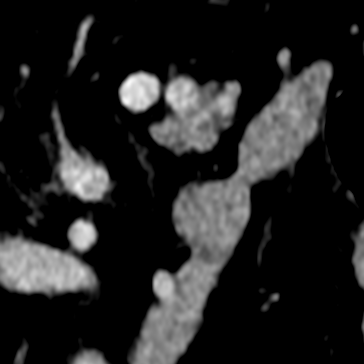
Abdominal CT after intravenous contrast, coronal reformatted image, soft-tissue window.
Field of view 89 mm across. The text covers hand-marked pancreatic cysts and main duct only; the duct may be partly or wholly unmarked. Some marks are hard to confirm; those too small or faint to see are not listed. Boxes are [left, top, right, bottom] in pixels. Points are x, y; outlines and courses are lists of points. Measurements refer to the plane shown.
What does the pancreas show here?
There is a pancreatic cystic lesion, measuring about 7 by 4 mm on this plane. Position of the cyst: [201, 110, 223, 130].